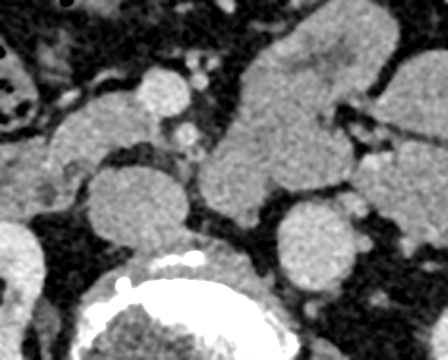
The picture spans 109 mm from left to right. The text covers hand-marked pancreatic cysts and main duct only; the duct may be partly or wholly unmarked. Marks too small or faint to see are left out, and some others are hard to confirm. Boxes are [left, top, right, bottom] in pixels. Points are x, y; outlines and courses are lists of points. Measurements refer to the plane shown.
Portal venous phase CT of the upper abdomen, axial slice, field of view limited to the pancreatic region, window level 50, width 300 HU.
Findings: This slice does not pass through a cyst. The main pancreatic duct is cut across, about 3 mm in diameter. Main duct: (70, 169).
Summary: Main duct up to about 3 mm wide where seen.